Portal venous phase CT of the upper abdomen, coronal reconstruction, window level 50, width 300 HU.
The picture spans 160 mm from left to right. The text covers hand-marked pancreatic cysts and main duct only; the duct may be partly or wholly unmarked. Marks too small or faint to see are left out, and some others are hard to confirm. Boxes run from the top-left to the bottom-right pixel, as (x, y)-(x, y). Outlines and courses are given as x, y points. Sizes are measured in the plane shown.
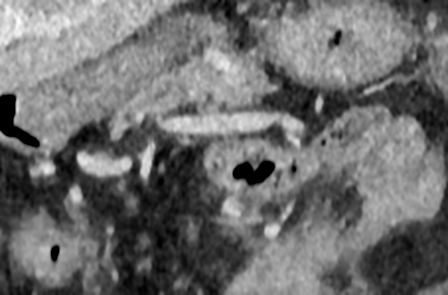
Description: This plane shows a cystic lesion in the pancreas, about 4 mm. The main pancreatic duct runs in this plane for about 8 mm, about 2 mm in diameter. Cyst: (127, 116). Course of the main duct: (155, 96) (167, 91).
IMPRESSION: Pancreatic cystic lesion, up to 4 mm. Main duct up to about 2 mm wide where seen.